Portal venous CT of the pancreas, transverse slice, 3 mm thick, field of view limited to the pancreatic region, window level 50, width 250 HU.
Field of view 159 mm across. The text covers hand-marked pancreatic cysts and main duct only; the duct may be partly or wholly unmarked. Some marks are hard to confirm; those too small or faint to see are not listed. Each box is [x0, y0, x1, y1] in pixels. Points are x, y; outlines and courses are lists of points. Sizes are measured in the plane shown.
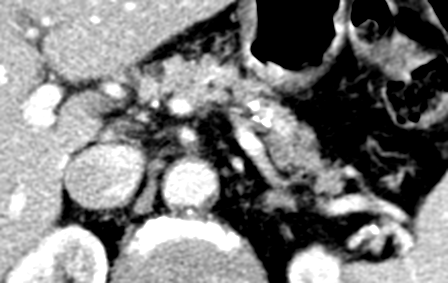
FINDINGS: A cystic lesion is seen in the pancreas; it measures about 6 by 5 mm here. Cyst: [149, 61, 164, 76].
Impression: Pancreatic cystic lesion.